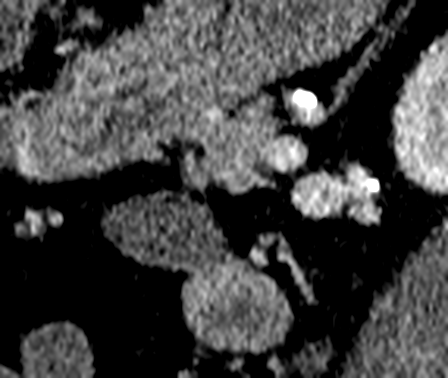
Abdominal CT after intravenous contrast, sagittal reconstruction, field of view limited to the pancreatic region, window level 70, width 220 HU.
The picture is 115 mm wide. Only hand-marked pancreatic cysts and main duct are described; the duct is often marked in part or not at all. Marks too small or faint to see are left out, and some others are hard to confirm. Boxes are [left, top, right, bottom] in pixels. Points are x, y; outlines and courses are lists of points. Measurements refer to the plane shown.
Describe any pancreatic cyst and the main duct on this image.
Pancreatic cyst, about 4 mm in this plane. The distance from it to the main pancreatic duct is about 3 mm. The main pancreatic duct is cut across, about 2 mm in diameter. Position of the cyst: (198, 153). Main duct at (221, 148).